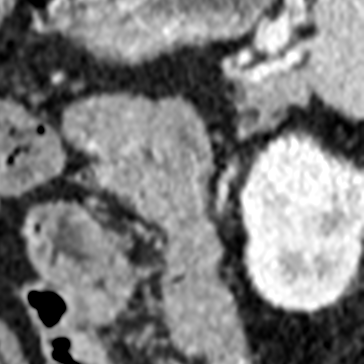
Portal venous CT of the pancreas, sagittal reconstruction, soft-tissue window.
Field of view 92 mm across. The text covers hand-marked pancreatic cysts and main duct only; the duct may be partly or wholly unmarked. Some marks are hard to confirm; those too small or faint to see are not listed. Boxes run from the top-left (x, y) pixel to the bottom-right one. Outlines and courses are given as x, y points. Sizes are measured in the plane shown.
Findings: A cystic lesion is seen in the pancreas; it measures about 6 by 5 mm here. Cyst: (238, 107) to (259, 126).
IMPRESSION: 6 mm cystic lesion in the pancreas.